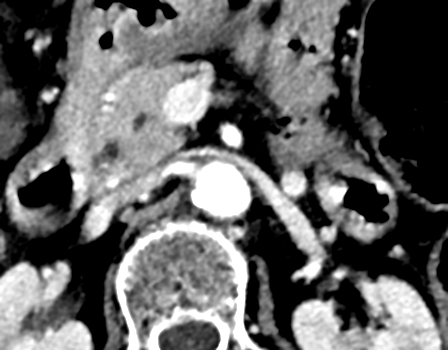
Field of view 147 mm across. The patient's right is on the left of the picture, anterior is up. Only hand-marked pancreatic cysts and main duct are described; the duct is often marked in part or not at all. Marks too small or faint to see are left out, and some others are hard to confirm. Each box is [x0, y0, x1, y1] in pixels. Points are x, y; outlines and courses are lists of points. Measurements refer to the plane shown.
Portal venous CT of the pancreas, axial slice, 3 mm thick, field of view limited to the pancreatic region, window level 70, width 220 HU.
Description: This slice does not pass through a cyst. The main pancreatic duct is cut across, about 3 mm in caliber. Main duct at (139, 121).
IMPRESSION: Main pancreatic duct up to about 3 mm in this view.